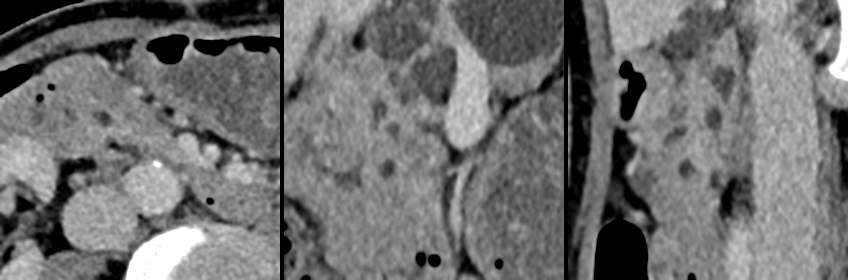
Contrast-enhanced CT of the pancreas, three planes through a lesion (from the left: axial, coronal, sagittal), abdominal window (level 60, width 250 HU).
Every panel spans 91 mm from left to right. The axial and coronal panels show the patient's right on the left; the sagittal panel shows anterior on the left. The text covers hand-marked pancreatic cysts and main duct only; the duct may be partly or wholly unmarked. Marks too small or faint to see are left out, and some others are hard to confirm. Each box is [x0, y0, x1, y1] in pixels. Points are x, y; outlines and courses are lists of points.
The three planes cross in a pancreatic cystic lesion. Here it spans about 4 mm from side to side, 5 mm from front to back and 4 mm from top to bottom. The panels also cut one other cystic lesion. Cyst on the axial panel: [98, 112, 110, 125]. Cyst on the coronal panel: [382, 163, 394, 175]. Cyst on the sagittal panel: [680, 163, 692, 175].